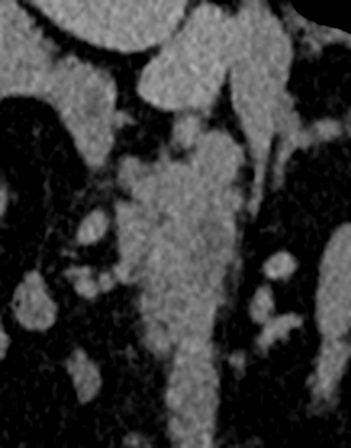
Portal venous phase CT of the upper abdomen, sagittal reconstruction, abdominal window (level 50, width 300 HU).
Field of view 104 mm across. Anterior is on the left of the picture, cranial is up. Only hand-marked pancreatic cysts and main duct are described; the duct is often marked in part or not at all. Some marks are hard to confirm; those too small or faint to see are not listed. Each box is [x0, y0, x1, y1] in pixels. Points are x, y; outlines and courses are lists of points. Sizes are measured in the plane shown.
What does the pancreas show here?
Pancreatic cyst, about 6 x 4 mm in this plane. Cyst: [157, 209, 169, 226].